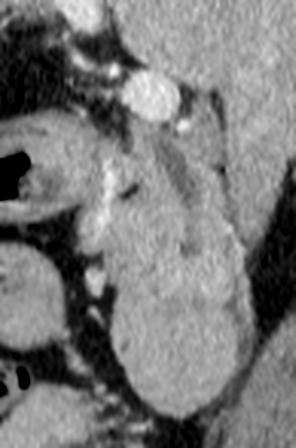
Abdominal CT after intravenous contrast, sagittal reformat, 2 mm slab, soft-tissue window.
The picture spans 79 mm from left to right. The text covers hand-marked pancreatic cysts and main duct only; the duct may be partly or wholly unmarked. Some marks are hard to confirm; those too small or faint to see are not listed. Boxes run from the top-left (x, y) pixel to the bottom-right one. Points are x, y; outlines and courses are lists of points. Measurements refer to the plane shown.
This plane shows a cyst in the pancreas, about 6 by 3 mm. The main duct crosses this plane, about 4 mm in caliber. Position of the cyst: (119, 183) to (139, 201). Position of the main duct: (188, 247).